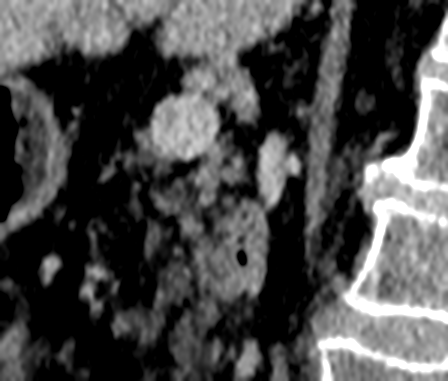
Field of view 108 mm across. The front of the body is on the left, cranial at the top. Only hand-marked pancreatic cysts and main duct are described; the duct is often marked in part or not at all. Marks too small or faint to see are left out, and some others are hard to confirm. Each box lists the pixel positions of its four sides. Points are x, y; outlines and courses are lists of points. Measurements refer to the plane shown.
Contrast-enhanced CT of the pancreas, sagittal reformat, averaged over 2 mm, field of view limited to the pancreatic region, window level 60, width 250 HU.
This plane shows a cyst in the pancreas, about 7 by 5 mm. Position of the cyst: left=160, top=273, right=188, bottom=293.